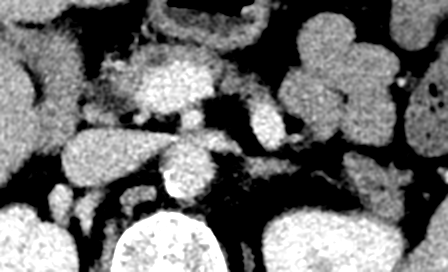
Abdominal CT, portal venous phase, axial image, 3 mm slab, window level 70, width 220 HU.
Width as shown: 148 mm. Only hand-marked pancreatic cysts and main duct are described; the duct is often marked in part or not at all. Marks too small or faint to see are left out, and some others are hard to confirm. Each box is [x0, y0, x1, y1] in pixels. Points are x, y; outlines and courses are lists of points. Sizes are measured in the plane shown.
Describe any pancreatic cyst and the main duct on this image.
No pancreatic cyst is seen on this slice. The main duct crosses this plane, about 4 mm in diameter. Main duct at (152, 60).